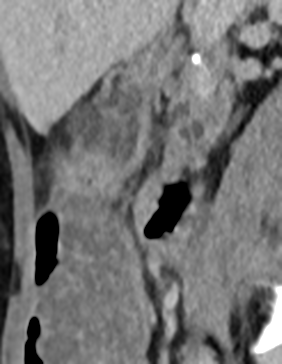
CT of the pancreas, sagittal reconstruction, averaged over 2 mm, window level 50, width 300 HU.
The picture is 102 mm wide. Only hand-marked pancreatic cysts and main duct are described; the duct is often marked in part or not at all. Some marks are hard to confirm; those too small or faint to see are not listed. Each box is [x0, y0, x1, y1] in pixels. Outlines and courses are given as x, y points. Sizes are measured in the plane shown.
FINDINGS: Four pancreatic cystic lesions are seen on this plane. From left to right on the picture: The first measures about 1.7 x 1.4 cm. The second measures about 8 by 6 mm. The third measures about 7 x 4 mm. The fourth measures about 9 x 6 mm. The distance from the second to the main pancreatic duct is about 4 mm. The third lies about 3 mm from the main duct. The fourth lies less than 1 mm from the main pancreatic duct on this image. A 15 mm stretch of the main pancreatic duct lies in the plane, about 4 mm wide. The edge of the first cyst runs through 80,107 90,109 109,118 103,132 97,140 87,145 80,140 72,139 65,132 66,125 62,118 66,112. Second cyst at [151, 126, 167, 140]. Position of the third cyst: [173, 104, 188, 118]. The edge of the fourth cyst runs through 194,125 199,125 203,129 203,136 191,140 181,135 181,131 183,129 187,129. Course of the main duct: 195,140 181,129 202,126.
Conclusion: Four cystic lesions of the pancreas on this image. Main pancreatic duct up to about 4 mm in this view.